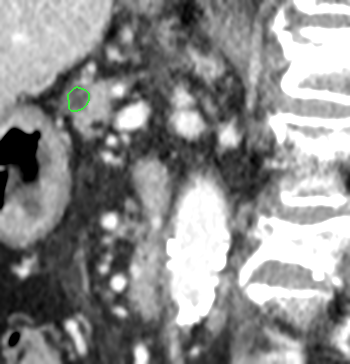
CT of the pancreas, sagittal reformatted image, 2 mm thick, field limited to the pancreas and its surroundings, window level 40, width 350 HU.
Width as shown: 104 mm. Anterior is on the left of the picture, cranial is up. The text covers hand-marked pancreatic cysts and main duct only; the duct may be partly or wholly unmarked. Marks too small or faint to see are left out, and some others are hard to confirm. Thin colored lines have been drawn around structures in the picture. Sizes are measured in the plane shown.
The green outline marks a pancreatic cyst. Pancreatic cystic lesion, about 7 x 6 mm in this plane.